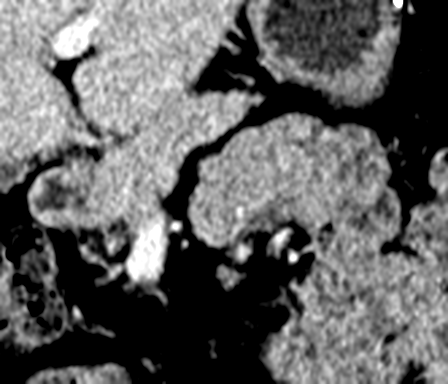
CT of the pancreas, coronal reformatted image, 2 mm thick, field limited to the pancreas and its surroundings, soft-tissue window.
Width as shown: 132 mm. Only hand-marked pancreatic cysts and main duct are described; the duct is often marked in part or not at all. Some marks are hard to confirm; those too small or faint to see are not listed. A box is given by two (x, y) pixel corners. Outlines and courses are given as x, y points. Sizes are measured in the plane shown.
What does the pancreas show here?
Pancreatic cyst, about 7 x 6 mm in this plane. Cyst: (106, 219)-(128, 238).